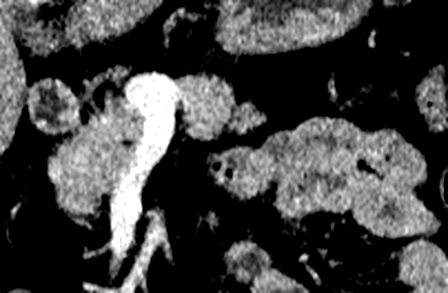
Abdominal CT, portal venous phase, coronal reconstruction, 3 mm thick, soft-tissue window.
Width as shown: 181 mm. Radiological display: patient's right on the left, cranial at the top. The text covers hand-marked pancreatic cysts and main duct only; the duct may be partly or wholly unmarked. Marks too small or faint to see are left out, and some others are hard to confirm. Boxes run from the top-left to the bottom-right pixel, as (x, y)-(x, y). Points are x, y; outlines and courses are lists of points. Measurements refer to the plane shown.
- Cysts: A cystic lesion is seen in the pancreas; it measures about 5 mm here.
- Measurements: The distance from it to the main pancreatic duct is about 7 mm.
- Main duct: The main duct crosses this plane, about 2 mm wide.
- Position: Cyst at (127, 143). Main duct at (133, 119).
- Impression: Pancreatic cystic lesion. Main duct up to about 2 mm wide where seen.